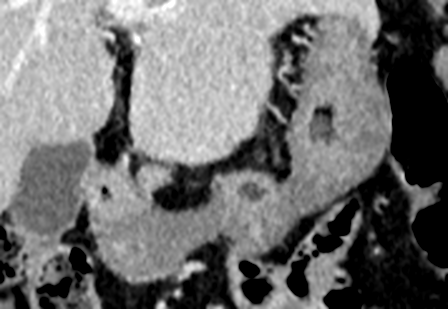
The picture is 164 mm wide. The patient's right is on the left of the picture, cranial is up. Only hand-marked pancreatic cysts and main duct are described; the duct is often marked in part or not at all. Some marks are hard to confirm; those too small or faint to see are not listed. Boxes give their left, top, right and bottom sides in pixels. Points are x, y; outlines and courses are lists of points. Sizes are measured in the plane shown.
Abdominal CT, portal venous phase, coronal reconstruction, field of view limited to the pancreatic region, window level 50, width 300 HU.
- Cysts: There is a pancreatic cystic lesion, measuring about 6 by 3 mm on this plane.
- Position: Position of the cyst: left=131, top=150, right=146, bottom=158.
- Impression: Cystic lesion in the pancreas.